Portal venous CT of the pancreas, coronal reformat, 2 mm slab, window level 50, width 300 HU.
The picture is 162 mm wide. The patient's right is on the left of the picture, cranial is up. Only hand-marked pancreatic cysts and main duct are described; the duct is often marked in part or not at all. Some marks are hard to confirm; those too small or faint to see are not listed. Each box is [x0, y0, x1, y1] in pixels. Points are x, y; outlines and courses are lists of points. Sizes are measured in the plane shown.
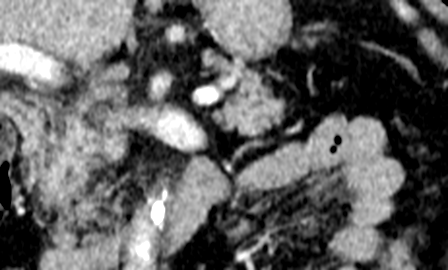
FINDINGS: This plane does not pass through a cyst. The main duct crosses this plane, about 2 mm in diameter. Position of the main duct: (260, 102).
Conclusion: Main pancreatic duct up to about 2 mm in this view.